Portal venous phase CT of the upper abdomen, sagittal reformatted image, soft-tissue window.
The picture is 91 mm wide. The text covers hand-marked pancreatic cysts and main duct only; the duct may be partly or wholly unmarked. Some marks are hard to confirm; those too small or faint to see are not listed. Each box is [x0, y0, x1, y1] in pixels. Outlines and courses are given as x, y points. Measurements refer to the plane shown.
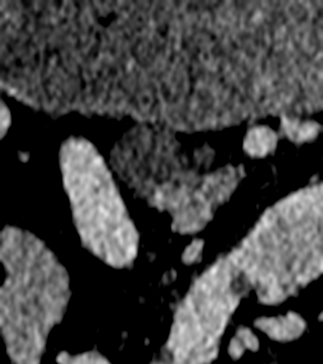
{"cysts": "One pancreatic cyst appears as two separate parts on this plane. From left to right on the picture: The first measures about 22 x 20 mm. The second is about 6 by 4 mm.", "position": "Outline of the first part: 141,124 161,125 171,131 174,141 183,152 184,166 161,186 150,191 137,193 116,173 110,151 131,129. Position of the second part: [195, 149, 212, 164].", "impression": "Cyst in the pancreas."}